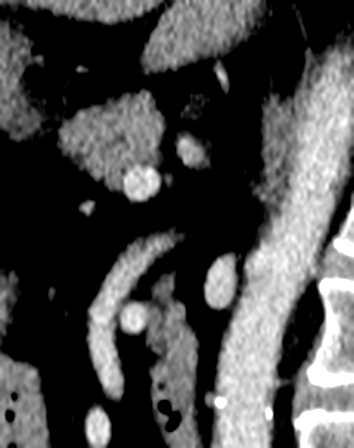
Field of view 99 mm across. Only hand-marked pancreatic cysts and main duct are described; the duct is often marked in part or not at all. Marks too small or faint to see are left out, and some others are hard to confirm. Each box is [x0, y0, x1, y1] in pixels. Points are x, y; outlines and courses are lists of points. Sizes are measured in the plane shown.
Portal venous CT of the pancreas, sagittal reconstruction, 3 mm slab, field limited to the pancreas and its surroundings, abdominal window (level 70, width 220 HU).
Findings: This plane does not pass through a cyst. The main duct crosses this plane, about 3 mm in diameter. Main duct at (119, 138).
IMPRESSION: Main pancreatic duct up to about 3 mm in this view.